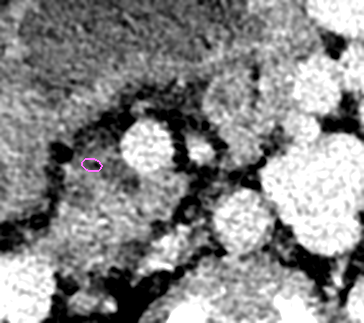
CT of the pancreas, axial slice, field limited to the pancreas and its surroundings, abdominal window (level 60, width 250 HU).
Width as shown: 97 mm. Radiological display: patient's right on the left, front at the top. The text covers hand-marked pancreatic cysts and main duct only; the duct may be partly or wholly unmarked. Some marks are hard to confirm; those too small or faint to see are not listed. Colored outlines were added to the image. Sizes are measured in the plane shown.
- Outlines: The structure outlined in pink is a cystic lesion of the pancreas.
- Cysts: There is a pancreatic cyst, measuring about 5 mm on this slice.
- Impression: Pancreatic cyst.